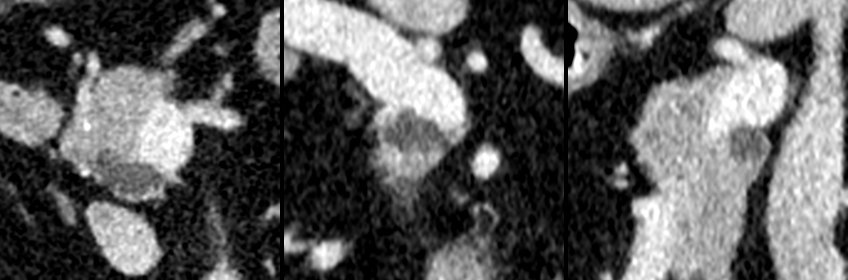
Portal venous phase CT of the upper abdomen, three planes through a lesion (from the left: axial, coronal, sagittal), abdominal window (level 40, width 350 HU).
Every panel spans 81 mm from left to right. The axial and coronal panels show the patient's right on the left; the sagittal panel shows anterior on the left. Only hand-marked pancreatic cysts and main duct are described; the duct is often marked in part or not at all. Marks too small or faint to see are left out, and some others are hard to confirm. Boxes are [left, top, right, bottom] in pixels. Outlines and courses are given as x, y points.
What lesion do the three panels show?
All three panels show a cystic lesion in the pancreas. Dimensions on these planes: 20 (transverse) x 14 (AP) x 13 (craniocaudal) mm. Its volume is about 1.2 mL. It measures about 10 HU. Cyst on the axial panel at [89, 150, 157, 197]. Cyst on the coronal panel at [384, 111, 441, 154]. Cyst on the sagittal panel: [729, 127, 764, 164].